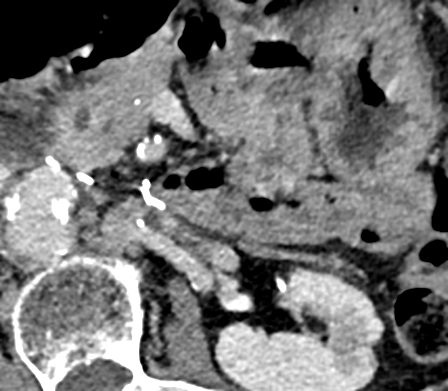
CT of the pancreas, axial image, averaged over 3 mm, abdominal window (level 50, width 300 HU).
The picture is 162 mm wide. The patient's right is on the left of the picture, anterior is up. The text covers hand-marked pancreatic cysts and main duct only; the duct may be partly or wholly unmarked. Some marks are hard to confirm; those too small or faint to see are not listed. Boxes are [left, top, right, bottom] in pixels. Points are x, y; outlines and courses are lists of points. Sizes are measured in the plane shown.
The main pancreatic duct is cut across, about 3 mm in caliber. Main duct at (107, 126).